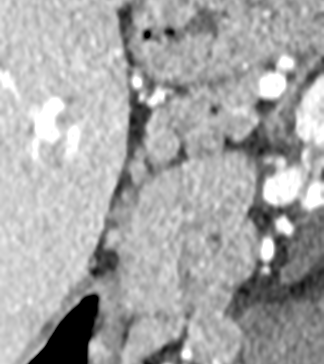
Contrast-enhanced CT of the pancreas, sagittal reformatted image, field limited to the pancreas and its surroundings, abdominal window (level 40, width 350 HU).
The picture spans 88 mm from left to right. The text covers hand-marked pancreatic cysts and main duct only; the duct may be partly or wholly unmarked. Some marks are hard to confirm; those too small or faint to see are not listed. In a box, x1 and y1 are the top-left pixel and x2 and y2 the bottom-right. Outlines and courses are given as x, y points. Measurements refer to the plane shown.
FINDINGS: There is a pancreatic cyst, measuring about 4 mm on this plane. Position of the cyst: (214, 110).
IMPRESSION: 4 mm cyst in the pancreas.